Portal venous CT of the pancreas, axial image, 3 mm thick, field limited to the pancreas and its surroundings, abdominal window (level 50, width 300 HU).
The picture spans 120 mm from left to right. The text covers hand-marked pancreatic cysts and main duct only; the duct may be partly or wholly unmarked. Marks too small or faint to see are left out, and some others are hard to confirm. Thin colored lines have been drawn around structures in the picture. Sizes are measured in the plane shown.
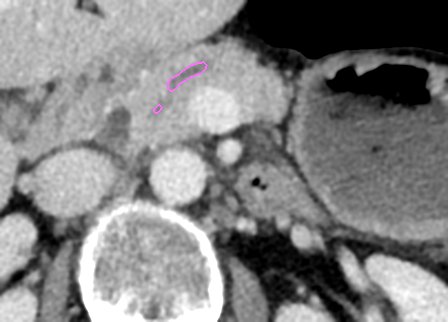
- Outlines: The structure outlined in pink is the main pancreatic duct.
- Cysts: This slice does not pass through a cyst.
- Main duct: The main pancreatic duct runs in this plane for about 12 mm, about 3 mm wide.
- Impression: Main pancreatic duct up to about 3 mm in this view.